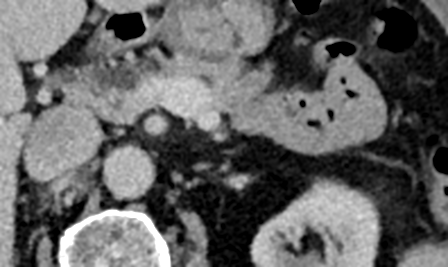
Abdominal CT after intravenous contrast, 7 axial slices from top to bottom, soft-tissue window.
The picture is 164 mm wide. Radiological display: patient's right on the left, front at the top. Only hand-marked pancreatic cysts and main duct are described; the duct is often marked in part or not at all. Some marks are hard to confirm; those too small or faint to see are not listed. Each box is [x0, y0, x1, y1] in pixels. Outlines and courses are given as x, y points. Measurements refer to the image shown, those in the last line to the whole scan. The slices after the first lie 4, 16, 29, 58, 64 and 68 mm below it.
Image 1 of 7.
Pancreatic cystic lesion, about 26 by 10 mm in this plane. Cyst at [104, 57, 173, 89].
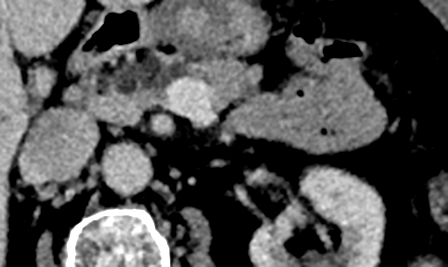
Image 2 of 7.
A cystic lesion is seen in the pancreas; it measures about 26 x 14 mm here. Cyst at [116, 54, 185, 94].
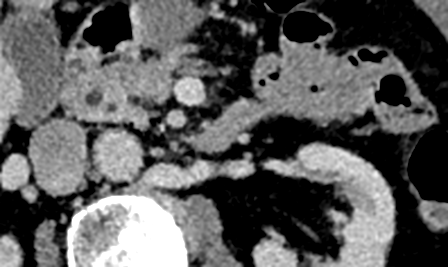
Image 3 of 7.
The main pancreatic duct is cut across, about 3 mm in diameter. Main duct at (110, 107).
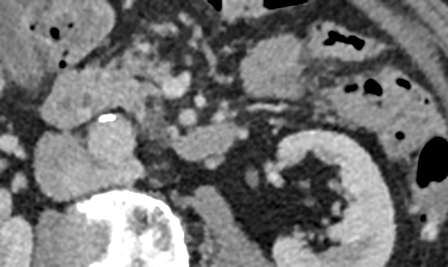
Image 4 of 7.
A cystic lesion is seen in the pancreas; it measures about 4 mm here. Position of the cyst: (66, 103).
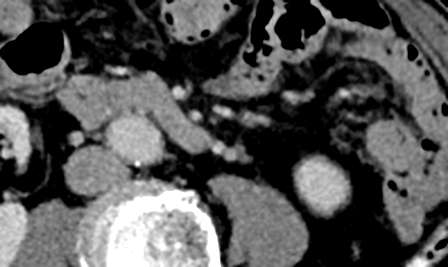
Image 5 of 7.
This slice shows a cystic lesion in the pancreas, about 4 mm. Position of the cyst: (80, 96).
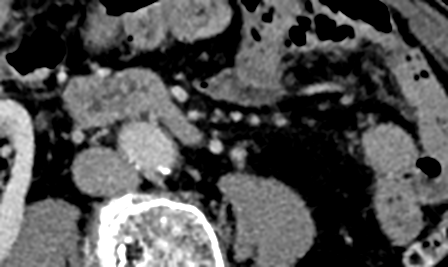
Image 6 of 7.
This slice shows a cystic lesion in the pancreas, about 7 by 4 mm. Cyst at [128, 82, 147, 92].
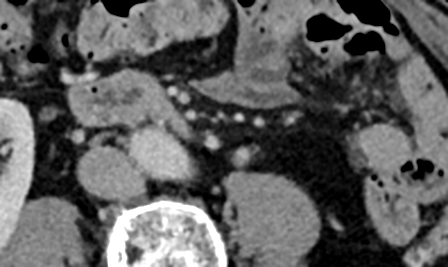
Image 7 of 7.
There is a pancreatic cystic lesion, measuring about 8 by 4 mm on this slice. Cyst: [122, 88, 141, 103].
Impression: Largest pancreatic cystic lesion up to 33 mm.